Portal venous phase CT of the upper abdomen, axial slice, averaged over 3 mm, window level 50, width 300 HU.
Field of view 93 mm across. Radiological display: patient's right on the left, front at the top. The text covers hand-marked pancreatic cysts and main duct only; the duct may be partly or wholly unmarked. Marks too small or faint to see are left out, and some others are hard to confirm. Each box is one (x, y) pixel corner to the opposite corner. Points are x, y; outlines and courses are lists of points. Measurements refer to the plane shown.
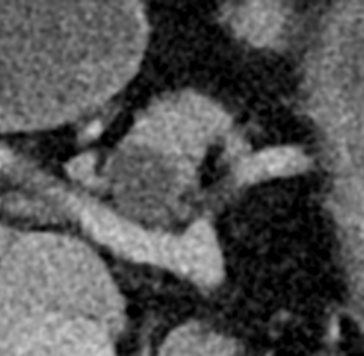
{"cysts": "Pancreatic cyst, about 2.0 x 1.7 cm in this plane.", "measurements": "It measures about 5 HU.", "position": "Cyst: (106, 144) to (177, 217).", "impression": "Cyst in the pancreas."}